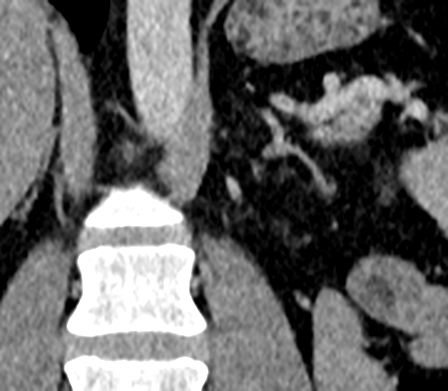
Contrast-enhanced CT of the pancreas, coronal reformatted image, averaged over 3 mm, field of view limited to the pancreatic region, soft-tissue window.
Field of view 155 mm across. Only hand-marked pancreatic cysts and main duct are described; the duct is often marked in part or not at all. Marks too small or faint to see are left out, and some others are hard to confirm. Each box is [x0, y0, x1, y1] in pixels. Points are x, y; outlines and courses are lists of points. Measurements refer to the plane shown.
{"cysts": "This plane shows a cyst in the pancreas, about 4 mm.", "position": "Cyst: (386, 192).", "impression": "Pancreatic cyst."}